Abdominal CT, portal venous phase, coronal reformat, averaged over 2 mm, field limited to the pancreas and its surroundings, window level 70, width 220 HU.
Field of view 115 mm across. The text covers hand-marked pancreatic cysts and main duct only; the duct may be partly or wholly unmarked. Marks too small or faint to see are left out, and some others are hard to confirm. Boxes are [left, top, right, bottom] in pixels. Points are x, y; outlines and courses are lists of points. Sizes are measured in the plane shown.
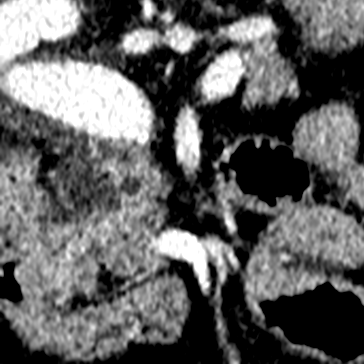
There is a pancreatic cyst, measuring about 35 x 17 mm on this plane. It measures about 15 HU, against about 80 HU in the tissue around it. The edge of the cyst runs through 61,170 105,171 106,182 114,187 130,177 138,181 139,189 133,194 118,189 119,208 114,212 100,216 90,213 78,222 60,225 49,222 42,230 38,218 53,216 57,212 54,202 64,195 63,187 53,179.